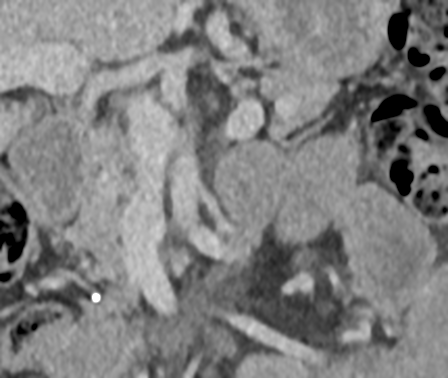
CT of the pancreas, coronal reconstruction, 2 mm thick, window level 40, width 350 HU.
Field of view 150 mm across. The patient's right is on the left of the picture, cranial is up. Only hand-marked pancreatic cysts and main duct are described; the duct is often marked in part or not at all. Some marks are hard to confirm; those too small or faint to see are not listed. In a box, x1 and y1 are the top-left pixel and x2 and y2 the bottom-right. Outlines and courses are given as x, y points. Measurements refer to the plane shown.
- Cysts: Pancreatic cystic lesion, about 7 by 3 mm in this plane.
- Main duct: The main pancreatic duct is cut across, about 3 mm in diameter.
- Position: Position of the cyst: x1=118 y1=113 x2=127 y2=132. Main duct at (128, 172).
- Impression: Pancreatic cystic lesion. Main duct up to about 3 mm wide where seen.